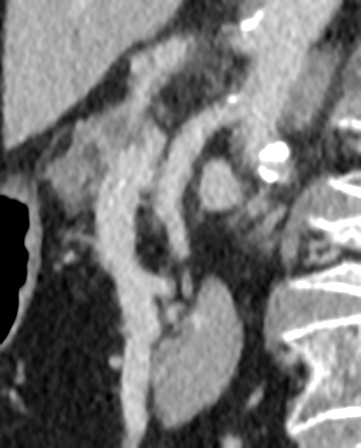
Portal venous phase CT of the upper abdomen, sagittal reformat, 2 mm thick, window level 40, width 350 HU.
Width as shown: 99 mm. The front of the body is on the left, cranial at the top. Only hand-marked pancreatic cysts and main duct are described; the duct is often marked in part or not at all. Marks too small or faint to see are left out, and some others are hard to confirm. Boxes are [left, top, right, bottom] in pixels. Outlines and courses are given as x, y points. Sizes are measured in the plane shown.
Findings: There is a pancreatic cystic lesion, measuring about 5 mm on this plane. Position of the cyst: [84, 143, 97, 160].
IMPRESSION: Pancreatic cystic lesion, up to 5 mm.